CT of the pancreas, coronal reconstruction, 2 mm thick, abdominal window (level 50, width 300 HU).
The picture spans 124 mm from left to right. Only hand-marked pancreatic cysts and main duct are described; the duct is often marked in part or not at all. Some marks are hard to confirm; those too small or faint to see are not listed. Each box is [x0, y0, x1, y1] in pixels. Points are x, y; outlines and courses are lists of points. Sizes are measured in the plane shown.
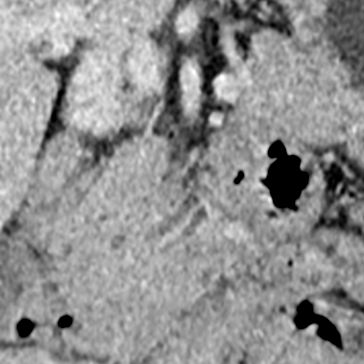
FINDINGS: There is a pancreatic cystic lesion, measuring about 6 by 3 mm on this plane. Cyst: [111, 236, 122, 249].
Impression: Cystic lesion in the pancreas.